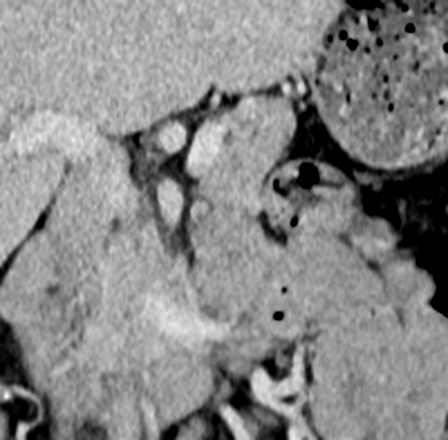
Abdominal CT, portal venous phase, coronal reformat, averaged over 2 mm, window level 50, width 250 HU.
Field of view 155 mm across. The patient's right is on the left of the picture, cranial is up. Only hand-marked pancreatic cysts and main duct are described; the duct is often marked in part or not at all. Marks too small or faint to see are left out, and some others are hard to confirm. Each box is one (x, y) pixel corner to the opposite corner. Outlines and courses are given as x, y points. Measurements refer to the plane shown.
FINDINGS: This plane does not pass through a cyst. The main pancreatic duct is cut across, about 2 mm in diameter. Main duct at (255, 131).
IMPRESSION: Main duct up to about 2 mm wide where seen.